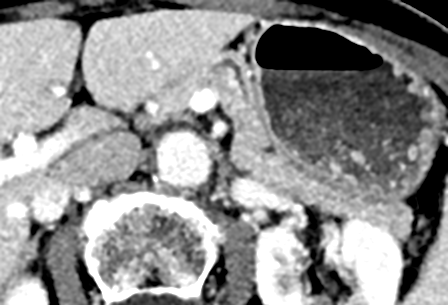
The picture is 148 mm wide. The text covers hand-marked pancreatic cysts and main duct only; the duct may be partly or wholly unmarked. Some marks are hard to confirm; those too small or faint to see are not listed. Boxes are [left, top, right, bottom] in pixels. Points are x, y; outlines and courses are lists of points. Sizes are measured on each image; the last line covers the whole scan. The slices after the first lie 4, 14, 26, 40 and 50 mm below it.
Portal venous CT of the pancreas, 6 axial slices from top to bottom, soft-tissue window.
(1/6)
The main pancreatic duct runs in this plane for about 13 mm, about 4 mm wide. Course of the main duct: 215,66 241,82.
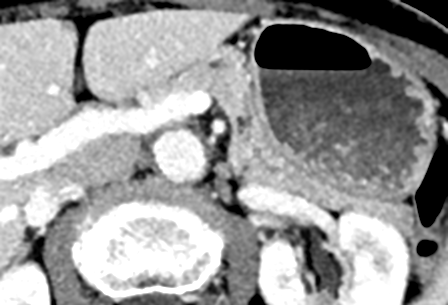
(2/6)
Pancreatic cystic lesion, about 6 x 4 mm in this plane. The main duct is cut in two separate segments on this slice, 2 to 4 mm in caliber. Cyst at [237, 117, 250, 132]. First duct segment at (215, 64). The second duct segment runs through 257,150 272,169.
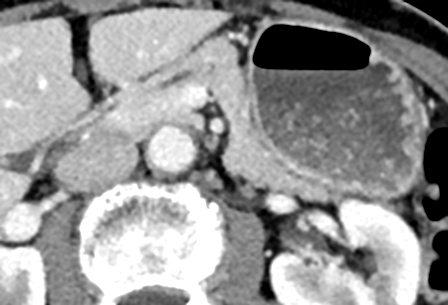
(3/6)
This slice does not pass through a cyst. The main duct can be followed for about 13 mm on this slice, about 3 mm in diameter. Course of the main duct: 161,85 185,74.
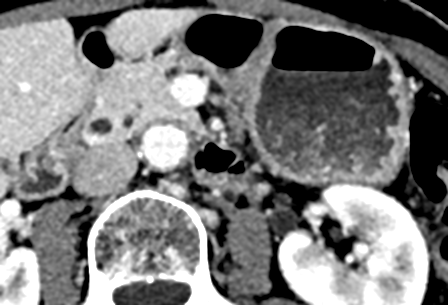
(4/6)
This slice does not pass through a cyst. The main pancreatic duct meets this plane in two places, about 4 mm in caliber. First duct segment at (128, 121). Second duct segment: (139, 106).
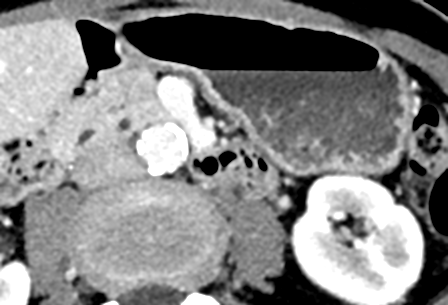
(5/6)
This slice does not pass through a cyst. The main duct crosses this plane, about 4 mm wide. Main duct: (123, 125).
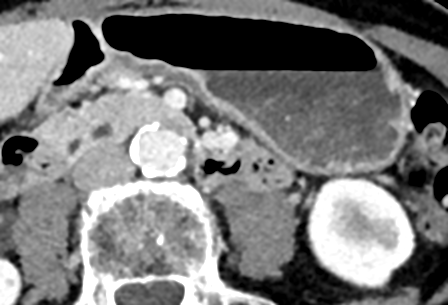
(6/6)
No pancreatic cyst is seen on this slice. The main duct crosses this plane, about 4 mm in caliber. Main duct at (102, 131).
Conclusion: One cystic lesion in the pancreas, 9 mm. Main pancreatic duct up to about 4 mm.